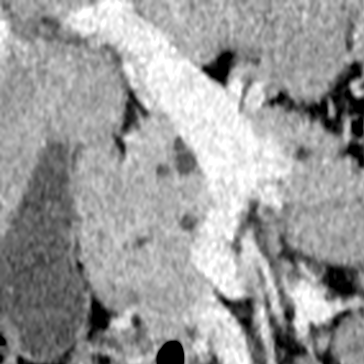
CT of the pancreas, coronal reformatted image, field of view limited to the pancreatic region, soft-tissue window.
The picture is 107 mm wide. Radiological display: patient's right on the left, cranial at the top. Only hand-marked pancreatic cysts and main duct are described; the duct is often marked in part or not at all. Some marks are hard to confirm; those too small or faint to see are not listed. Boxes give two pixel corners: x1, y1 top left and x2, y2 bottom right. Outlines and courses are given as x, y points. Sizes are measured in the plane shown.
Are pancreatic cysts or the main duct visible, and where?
There are two pancreatic cystic lesions in view. They are listed from left to right, the upper first where one lies above another. The first measures about 13 by 7 mm. The second measures about 4 mm. The first measures about 30 HU, against about 135 HU in the tissue around it. The main duct is cut in two separate segments on this plane, about 4 mm in diameter. First cyst at x1=173 y1=137 x2=199 y2=179. Second cyst at (185, 225). First duct segment: (162, 171). Position of the second duct segment: (301, 152).